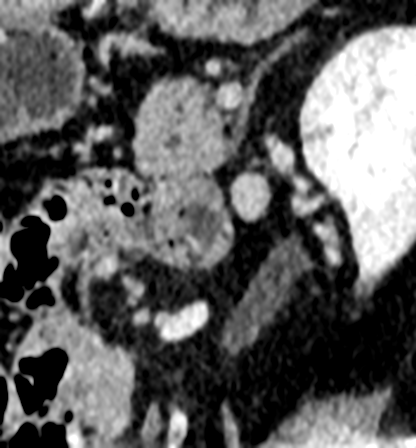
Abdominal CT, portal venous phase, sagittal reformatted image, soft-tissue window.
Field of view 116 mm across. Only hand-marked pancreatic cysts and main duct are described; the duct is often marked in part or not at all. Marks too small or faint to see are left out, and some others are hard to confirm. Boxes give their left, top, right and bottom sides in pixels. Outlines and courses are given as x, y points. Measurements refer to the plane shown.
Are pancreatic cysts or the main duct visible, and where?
No pancreatic cyst is seen on this plane. The main duct crosses this plane, about 3 mm in caliber. Position of the main duct: (174, 140).